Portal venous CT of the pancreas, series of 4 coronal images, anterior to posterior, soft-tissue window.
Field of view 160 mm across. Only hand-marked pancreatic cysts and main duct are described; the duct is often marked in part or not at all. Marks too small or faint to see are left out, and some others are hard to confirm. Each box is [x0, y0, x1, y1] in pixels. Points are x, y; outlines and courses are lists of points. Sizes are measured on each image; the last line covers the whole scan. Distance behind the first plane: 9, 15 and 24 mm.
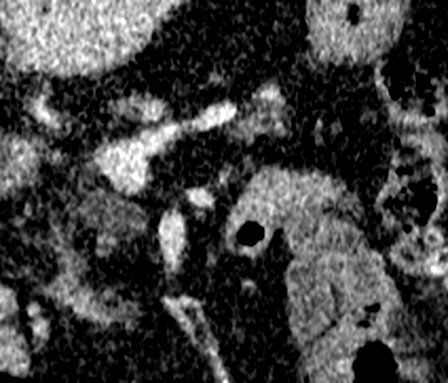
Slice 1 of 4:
This plane shows a cystic lesion in the pancreas, about 2.6 x 1.4 cm. The edge of the cyst runs through 83,199 100,199 110,204 136,205 144,212 146,216 144,232 128,240 102,236 95,227 86,224 84,220 84,214 78,205.
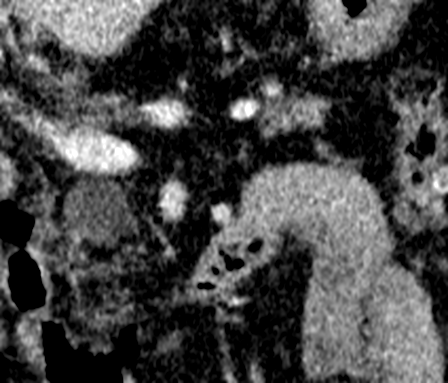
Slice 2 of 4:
There is a pancreatic cystic lesion, measuring about 28 x 19 mm on this plane. The edge of the cyst runs through 93,184 98,184 103,188 119,194 135,211 135,216 140,225 131,236 121,237 114,243 109,244 99,240 86,238 83,233 76,230 64,221 67,211 67,199 72,194 74,189 77,187 86,188.
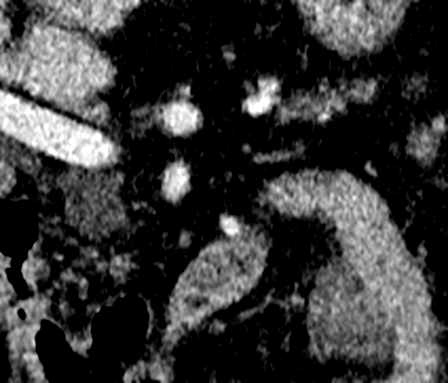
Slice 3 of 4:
Pancreatic cystic lesion, about 2.5 x 2.0 cm in this plane. Outline of the cyst: 68,185 80,185 87,189 92,188 102,192 110,187 114,188 119,196 122,208 119,217 124,222 124,224 106,234 81,233 80,230 68,219 67,208 71,203 72,197 72,192 67,188.
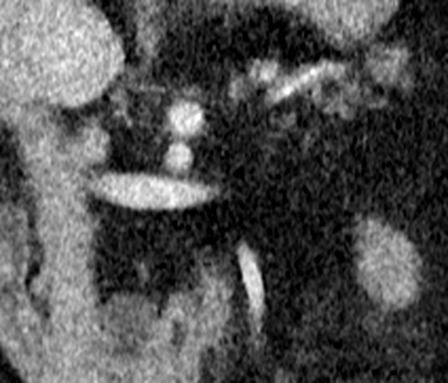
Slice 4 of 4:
This plane shows a cystic lesion in the pancreas, about 4 mm. Position of the cyst: (385, 57).
Impression: Two cystic lesions of the pancreas, the largest 37 mm.